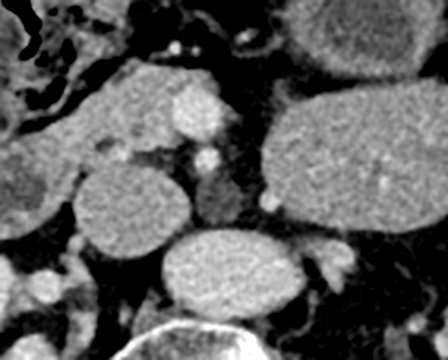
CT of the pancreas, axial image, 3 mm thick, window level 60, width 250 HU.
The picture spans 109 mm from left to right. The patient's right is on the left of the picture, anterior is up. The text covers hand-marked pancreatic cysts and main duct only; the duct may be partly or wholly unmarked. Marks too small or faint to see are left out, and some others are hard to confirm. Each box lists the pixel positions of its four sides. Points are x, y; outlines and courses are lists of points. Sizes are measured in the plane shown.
{"cysts": "No pancreatic cyst is seen on this slice.", "main duct": "The main pancreatic duct is cut across, about 3 mm wide.", "position": "Main duct at (137, 129).", "impression": "Main duct up to about 3 mm wide where seen."}